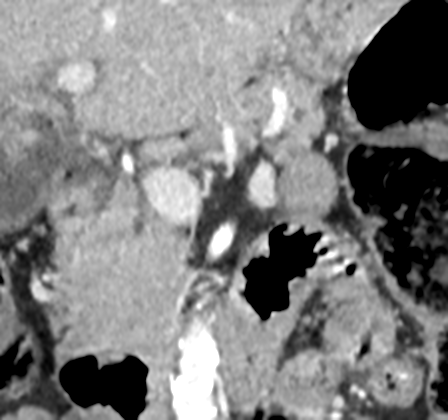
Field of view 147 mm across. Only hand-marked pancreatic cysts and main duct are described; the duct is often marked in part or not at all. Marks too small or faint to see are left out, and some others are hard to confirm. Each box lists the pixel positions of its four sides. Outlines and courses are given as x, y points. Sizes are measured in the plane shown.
Contrast-enhanced CT of the pancreas, coronal reconstruction, 2 mm thick, field of view limited to the pancreatic region, abdominal window (level 40, width 350 HU).
- Main duct: The main pancreatic duct meets this plane in two places, about 3 mm in diameter.
- Position: First duct segment: (138, 226). Position of the second duct segment: (298, 114).
- Impression: Main duct up to about 3 mm wide where seen.